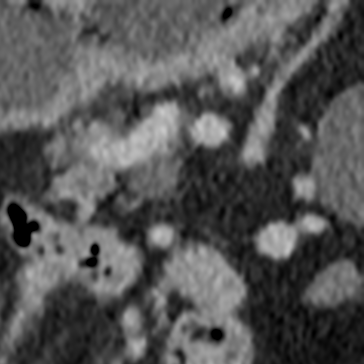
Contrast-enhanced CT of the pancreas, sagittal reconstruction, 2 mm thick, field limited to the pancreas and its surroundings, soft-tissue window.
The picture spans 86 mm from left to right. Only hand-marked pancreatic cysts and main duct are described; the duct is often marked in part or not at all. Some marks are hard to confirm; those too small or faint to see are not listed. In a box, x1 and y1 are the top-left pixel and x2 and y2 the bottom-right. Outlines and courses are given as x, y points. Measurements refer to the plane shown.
{"cysts": "There is a pancreatic cyst, measuring about 13 x 10 mm on this plane.", "measurements": "Its attenuation is about 5 HU.", "position": "Cyst at x1=131 y1=155 x2=173 y2=209.", "impression": "13 mm cyst in the pancreas."}